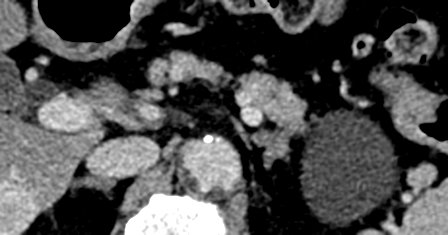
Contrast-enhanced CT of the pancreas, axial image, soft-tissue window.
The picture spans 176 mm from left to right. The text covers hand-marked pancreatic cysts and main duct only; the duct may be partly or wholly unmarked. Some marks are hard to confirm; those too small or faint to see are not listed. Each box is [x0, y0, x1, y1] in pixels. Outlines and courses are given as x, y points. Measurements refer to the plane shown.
FINDINGS: This slice does not pass through a cyst. The main duct crosses this plane, about 2 mm in diameter. Position of the main duct: (274, 95).
Summary: Main duct up to about 2 mm wide where seen.